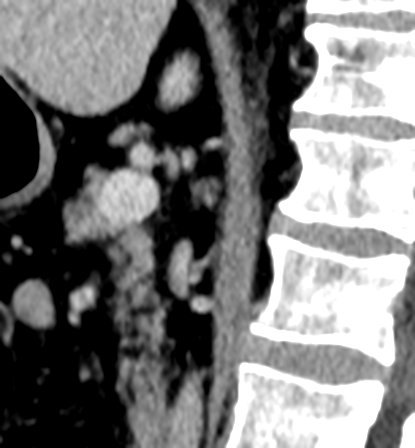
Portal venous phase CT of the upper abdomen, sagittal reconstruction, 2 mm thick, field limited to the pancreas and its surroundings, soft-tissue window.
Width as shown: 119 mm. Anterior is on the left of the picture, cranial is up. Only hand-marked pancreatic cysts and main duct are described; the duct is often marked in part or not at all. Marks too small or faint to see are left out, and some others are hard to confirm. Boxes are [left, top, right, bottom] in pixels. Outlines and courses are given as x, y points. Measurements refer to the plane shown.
The main duct crosses this plane, about 3 mm in diameter. Position of the main duct: (88, 198).